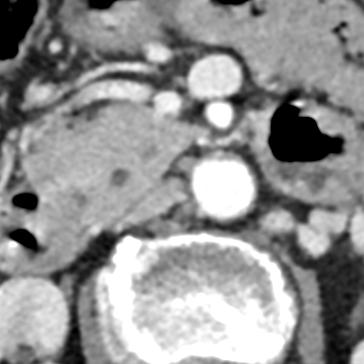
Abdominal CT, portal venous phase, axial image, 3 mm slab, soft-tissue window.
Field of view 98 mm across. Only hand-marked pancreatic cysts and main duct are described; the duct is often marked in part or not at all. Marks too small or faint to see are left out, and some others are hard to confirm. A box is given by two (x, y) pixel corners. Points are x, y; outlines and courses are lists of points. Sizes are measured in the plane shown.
A cystic lesion is seen in the pancreas; it measures about 4 mm here. The distance from it to the main pancreatic duct is about 6 mm. The main duct crosses this plane, about 4 mm in caliber. Cyst at (150, 151). Main duct: (119, 177).